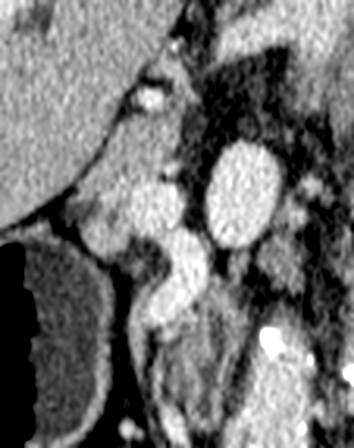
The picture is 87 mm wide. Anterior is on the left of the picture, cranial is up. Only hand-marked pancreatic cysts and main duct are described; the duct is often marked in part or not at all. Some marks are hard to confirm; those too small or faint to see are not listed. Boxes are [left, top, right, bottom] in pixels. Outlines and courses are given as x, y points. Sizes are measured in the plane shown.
Abdominal CT, portal venous phase, sagittal reformatted image, 2 mm slab, field of view limited to the pancreatic region, soft-tissue window.
- Cysts: A cystic lesion is seen in the pancreas; it measures about 10 by 6 mm here.
- Measurements: It lies about 3 mm from the main duct.
- Main duct: The main duct crosses this plane, about 2 mm wide.
- Position: Position of the cyst: [61, 199, 98, 223]. Position of the main duct: (113, 214).
- Impression: Cystic lesion in the pancreas. Main duct up to about 2 mm wide where seen.